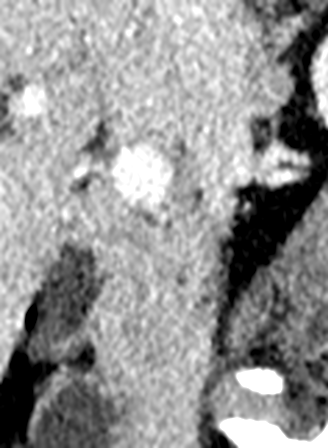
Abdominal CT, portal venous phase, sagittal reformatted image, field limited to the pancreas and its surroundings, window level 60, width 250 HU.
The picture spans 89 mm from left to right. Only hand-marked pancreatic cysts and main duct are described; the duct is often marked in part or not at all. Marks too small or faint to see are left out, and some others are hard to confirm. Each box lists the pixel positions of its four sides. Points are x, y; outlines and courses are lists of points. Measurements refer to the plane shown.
No pancreatic cyst is seen on this plane. The main pancreatic duct is cut across, about 2 mm wide. Position of the main duct: (179, 279).